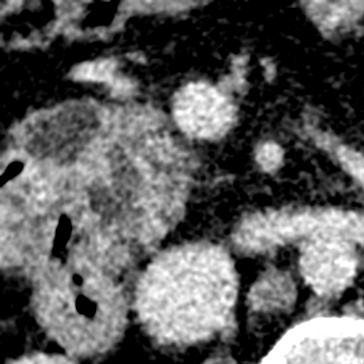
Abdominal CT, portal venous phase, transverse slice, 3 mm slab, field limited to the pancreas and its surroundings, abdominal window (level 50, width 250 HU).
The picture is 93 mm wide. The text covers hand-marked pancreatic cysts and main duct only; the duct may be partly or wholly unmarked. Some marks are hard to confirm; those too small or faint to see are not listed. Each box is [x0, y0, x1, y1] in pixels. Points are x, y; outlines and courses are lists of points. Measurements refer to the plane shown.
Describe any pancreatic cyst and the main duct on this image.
Two pancreatic cystic lesions are seen on this slice. They are listed from left to right on the picture. The first is about 2.1 x 1.3 cm. The second measures about 21 by 15 mm. The first measures about 5 HU. The second measures about 15 HU. The edge of the first cyst runs through 74,101 83,101 96,110 99,120 99,133 89,141 76,159 69,163 56,163 50,159 40,159 29,153 25,148 27,127 38,120 47,118 63,106. The edge of the second cyst runs through 115,146 120,147 140,175 140,181 134,188 133,204 141,209 142,214 135,222 119,221 101,225 96,214 87,205 87,195 89,188 95,182 100,181 108,186 112,182 112,166 108,153.